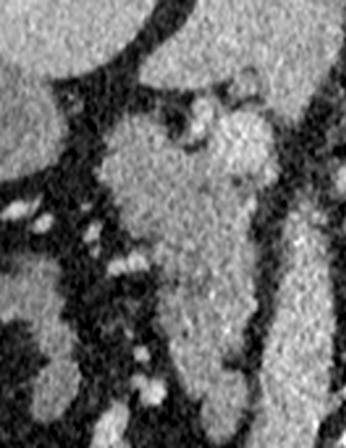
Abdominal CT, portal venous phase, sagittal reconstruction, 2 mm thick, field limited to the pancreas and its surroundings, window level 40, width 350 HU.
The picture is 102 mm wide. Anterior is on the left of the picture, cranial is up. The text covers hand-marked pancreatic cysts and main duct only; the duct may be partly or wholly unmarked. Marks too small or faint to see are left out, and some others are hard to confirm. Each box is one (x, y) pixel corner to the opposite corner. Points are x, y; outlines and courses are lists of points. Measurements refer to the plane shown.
On this image: There are two pancreatic cystic lesions in view. They are listed from left to right on the picture. The first measures about 16 x 7 mm. The second is about 6 x 4 mm. The first measures about 10 HU. Outline of the first cyst: 173,272 178,272 182,276 190,276 193,278 198,278 208,272 211,274 213,280 209,285 206,297 203,299 189,299 180,291 176,291 169,295 163,294 160,288 167,277. Second cyst: (196, 178) to (210, 195).
Impression: Two pancreatic cysts in this view.